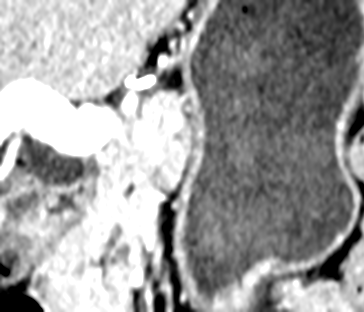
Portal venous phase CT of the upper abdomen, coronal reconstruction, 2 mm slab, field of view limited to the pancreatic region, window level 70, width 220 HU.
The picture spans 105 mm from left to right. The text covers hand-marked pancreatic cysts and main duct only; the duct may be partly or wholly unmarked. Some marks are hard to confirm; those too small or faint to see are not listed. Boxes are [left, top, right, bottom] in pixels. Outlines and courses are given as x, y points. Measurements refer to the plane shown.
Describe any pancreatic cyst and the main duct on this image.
This plane shows a cyst in the pancreas, about 10 by 8 mm. It measures about 115 HU, against about 175 HU in the tissue around it. The main pancreatic duct is cut across, about 3 mm in diameter. Position of the cyst: [98, 235, 127, 268]. Main duct at (129, 190).